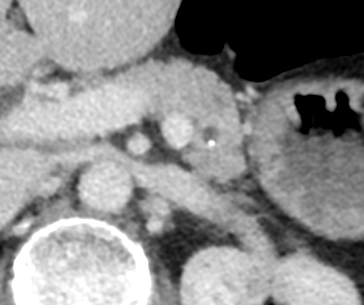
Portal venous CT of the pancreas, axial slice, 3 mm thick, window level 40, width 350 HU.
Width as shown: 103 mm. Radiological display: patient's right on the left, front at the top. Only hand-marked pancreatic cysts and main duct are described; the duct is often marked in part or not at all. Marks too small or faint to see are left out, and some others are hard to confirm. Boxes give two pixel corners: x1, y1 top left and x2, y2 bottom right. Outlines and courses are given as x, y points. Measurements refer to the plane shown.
Description: Pancreatic cyst, about 5 mm in this plane. Cyst at (209, 133).
Impression: Pancreatic cyst.